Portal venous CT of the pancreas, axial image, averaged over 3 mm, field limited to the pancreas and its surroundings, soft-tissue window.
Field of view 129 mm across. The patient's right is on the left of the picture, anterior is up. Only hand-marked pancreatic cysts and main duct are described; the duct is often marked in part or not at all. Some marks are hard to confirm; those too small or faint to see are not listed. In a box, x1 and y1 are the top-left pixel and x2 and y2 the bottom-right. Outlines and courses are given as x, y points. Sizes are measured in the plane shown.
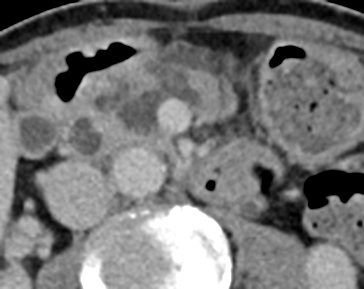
Findings: A single pancreatic lesion appears as three separate cystic areas that join on other planes. They are listed from left to right on the picture. The first measures about 1.3 x 1.0 cm. The second measures about 38 x 17 mm. The third measures about 17 by 8 mm. The second and third lie within 3 mm of each other; together they span about 44 x 26 mm. The edge of the first part runs through 83,119 87,121 90,132 97,136 100,141 97,149 89,153 79,152 75,148 72,139 76,124. Outline of the second part: 151,64 168,72 177,67 182,70 200,99 197,104 190,104 167,96 156,109 152,129 140,134 124,126 118,116 118,104 106,102 98,107 95,101 100,96 115,94 121,83 130,85 130,98 157,89 162,78 148,69. Outline of the third part: 177,45 183,45 204,55 210,60 210,64 203,68 189,68 183,65 166,63 163,60 163,56.
Impression: Pancreatic cyst.